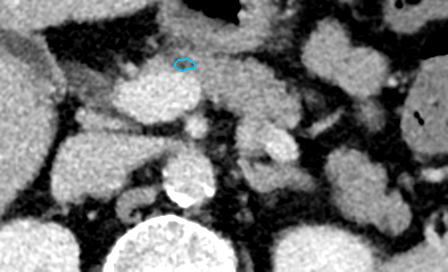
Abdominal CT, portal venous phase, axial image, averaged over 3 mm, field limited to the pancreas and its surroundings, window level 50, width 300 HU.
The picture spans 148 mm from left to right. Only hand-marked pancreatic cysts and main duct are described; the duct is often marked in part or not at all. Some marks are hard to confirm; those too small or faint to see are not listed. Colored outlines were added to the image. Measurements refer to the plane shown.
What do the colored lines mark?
The blue outline marks the main pancreatic duct. This slice does not pass through a cyst. The main pancreatic duct is cut across, about 3 mm in caliber.